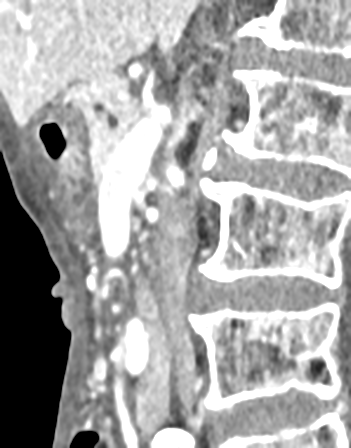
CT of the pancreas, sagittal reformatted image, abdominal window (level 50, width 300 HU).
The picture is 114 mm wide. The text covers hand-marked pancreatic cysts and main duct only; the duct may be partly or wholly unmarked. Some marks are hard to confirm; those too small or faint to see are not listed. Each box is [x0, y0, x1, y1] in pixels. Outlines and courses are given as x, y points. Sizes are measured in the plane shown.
Description: A cystic lesion is seen in the pancreas; it measures about 4 mm here. The main duct crosses this plane, about 4 mm in caliber. Cyst at (98, 106). Main duct: (112, 120).
Conclusion: Pancreatic cystic lesion. Main pancreatic duct up to about 4 mm in this view.